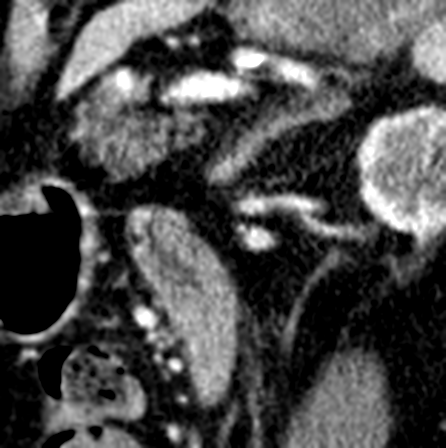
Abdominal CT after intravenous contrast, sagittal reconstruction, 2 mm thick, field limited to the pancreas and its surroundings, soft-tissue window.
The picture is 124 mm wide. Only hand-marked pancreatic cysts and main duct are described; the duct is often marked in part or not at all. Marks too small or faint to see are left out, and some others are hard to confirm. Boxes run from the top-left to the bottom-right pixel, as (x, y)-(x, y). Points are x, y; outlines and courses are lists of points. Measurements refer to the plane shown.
Pancreatic cyst, about 9 by 5 mm in this plane. Outline of the cyst: (93, 91) (102, 93) (105, 98) (97, 117) (92, 121) (85, 116) (83, 111) (89, 102) (89, 95).